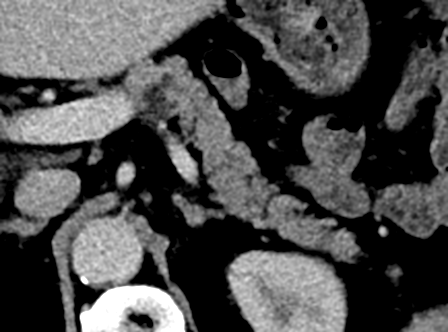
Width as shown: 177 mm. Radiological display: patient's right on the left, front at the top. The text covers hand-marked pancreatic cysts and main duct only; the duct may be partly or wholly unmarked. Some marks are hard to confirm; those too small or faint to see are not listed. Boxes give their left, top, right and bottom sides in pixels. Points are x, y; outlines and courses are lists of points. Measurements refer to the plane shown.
Portal venous CT of the pancreas, axial slice, 3 mm slab, abdominal window (level 70, width 220 HU).
Description: A cyst is seen in the pancreas; it measures about 20 x 14 mm here. It measures about 10 HU. The main pancreatic duct is cut across, about 2 mm wide. Cyst at left=142, top=73, right=175, bottom=121. Position of the main duct: (181, 90).
Conclusion: Pancreatic cyst, up to 20 mm. Main pancreatic duct up to about 2 mm in this view.